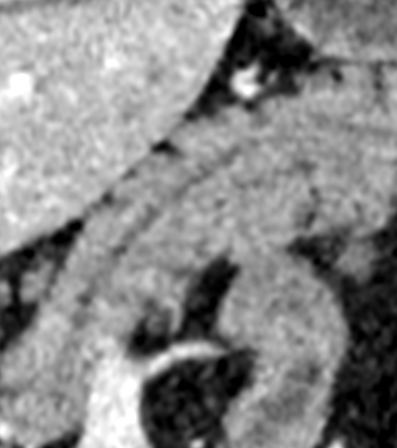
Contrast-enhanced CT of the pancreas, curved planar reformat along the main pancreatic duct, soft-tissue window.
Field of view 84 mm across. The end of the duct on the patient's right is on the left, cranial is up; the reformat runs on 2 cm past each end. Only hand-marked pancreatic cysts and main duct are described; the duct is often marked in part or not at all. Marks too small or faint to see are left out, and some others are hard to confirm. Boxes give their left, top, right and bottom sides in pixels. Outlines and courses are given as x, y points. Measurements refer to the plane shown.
Findings: The longest visible stretch of the main duct spans about 50 mm, with two further segments on this reformat; it is about 3 mm wide. The first duct segment runs through (93, 285) (116, 253) (153, 211) (187, 184) (234, 165) (272, 184). The second duct segment runs through (278, 171) (305, 165). The third duct segment runs through (345, 127) (384, 133).
Conclusion: Main pancreatic duct up to about 3 mm in this view.